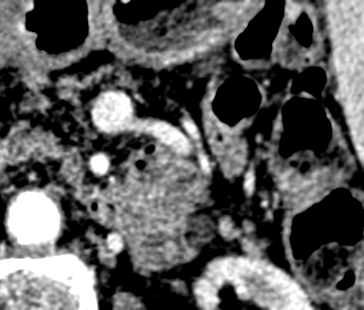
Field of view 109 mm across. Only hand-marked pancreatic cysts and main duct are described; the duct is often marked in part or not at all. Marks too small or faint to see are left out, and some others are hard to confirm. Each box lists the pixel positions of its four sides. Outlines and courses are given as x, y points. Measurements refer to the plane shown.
CT of the pancreas, axial slice, field of view limited to the pancreatic region, soft-tissue window.
Description: There is a pancreatic cystic lesion, measuring about 8 by 6 mm on this slice. Position of the cyst: left=192, top=218, right=213, bottom=243.
IMPRESSION: Cystic lesion in the pancreas.